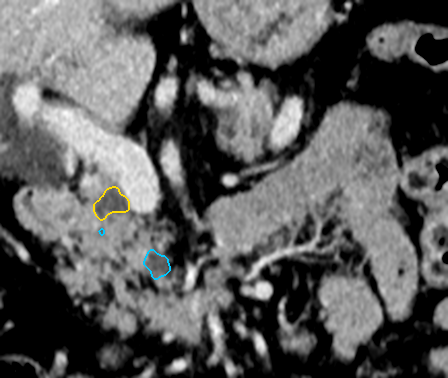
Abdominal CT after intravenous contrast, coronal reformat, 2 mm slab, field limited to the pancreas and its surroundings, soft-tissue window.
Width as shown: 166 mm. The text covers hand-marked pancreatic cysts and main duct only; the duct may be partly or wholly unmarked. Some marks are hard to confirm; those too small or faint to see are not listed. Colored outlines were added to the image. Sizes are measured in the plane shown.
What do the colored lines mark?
The structure outlined in blue is a cystic lesion of the pancreas. The structure outlined in yellow is the main pancreatic duct. A cyst is seen in the pancreas; it measures about 10 by 8 mm here. Its attenuation is about 15 HU. The main duct crosses this plane, about 7 mm in diameter.